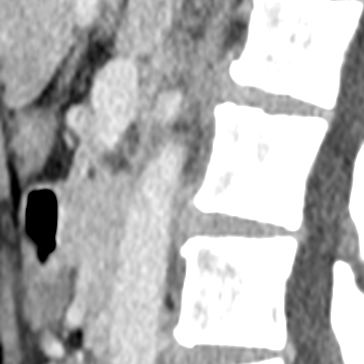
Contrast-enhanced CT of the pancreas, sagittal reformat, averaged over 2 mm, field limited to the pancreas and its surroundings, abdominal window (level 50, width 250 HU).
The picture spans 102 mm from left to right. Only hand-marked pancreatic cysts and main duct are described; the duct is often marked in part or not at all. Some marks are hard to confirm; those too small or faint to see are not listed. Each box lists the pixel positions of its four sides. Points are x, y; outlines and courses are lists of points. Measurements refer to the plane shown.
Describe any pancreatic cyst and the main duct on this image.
Pancreatic cyst, about 15 by 8 mm in this plane. Its attenuation is about 35 HU. The main duct crosses this plane, about 3 mm wide. The edge of the cyst runs through (131, 124) (135, 124) (138, 128) (138, 141) (135, 152) (128, 159) (126, 168) (113, 172) (103, 155) (107, 151) (126, 144) (127, 130). Position of the main duct: (91, 172).